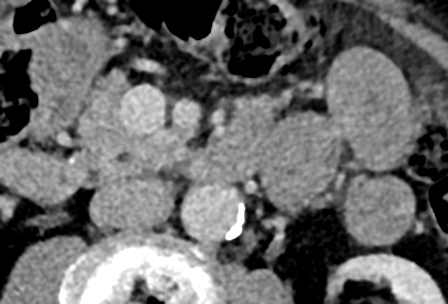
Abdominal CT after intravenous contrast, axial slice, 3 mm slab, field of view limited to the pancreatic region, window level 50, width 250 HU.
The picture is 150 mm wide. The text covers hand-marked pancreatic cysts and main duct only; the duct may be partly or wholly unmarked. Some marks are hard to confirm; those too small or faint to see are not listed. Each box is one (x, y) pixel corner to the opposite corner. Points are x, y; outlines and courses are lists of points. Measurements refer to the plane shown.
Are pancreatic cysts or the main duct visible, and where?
This slice does not pass through a cyst. The main pancreatic duct is cut across, about 4 mm in caliber. Main duct at (122, 157).